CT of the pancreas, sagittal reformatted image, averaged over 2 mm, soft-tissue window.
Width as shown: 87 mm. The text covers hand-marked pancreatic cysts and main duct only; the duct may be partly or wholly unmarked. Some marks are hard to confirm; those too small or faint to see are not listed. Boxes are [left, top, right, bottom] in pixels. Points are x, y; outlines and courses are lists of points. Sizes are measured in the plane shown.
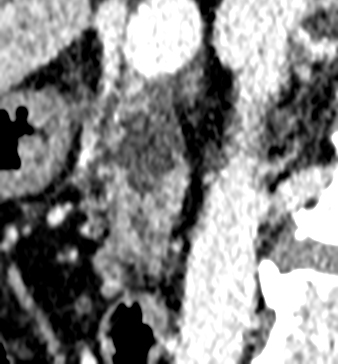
{"cysts": "This plane shows a cyst in the pancreas, about 2.0 x 1.6 cm.", "measurements": "It measures about 10 HU.", "position": "Outline of the cyst: 129,127 175,127 178,130 178,141 172,152 176,159 173,169 165,175 153,193 142,197 130,187 127,176 113,159 123,133.", "impression": "Pancreatic cyst."}